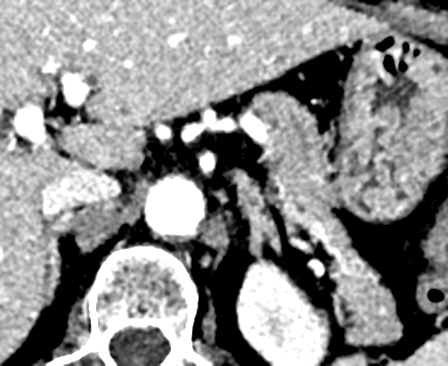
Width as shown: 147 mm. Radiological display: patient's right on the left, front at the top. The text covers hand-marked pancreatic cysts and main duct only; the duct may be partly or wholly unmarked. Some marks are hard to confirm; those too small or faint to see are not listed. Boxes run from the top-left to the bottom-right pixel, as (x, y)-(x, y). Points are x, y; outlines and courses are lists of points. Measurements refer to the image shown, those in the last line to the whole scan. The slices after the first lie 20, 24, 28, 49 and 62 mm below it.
Abdominal CT, portal venous phase, series of 6 axial images, cranial to caudal, soft-tissue window.
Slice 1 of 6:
No pancreatic cyst is seen on this slice. The main duct can be followed for about 9 mm on this slice, about 2 mm in caliber. The main duct runs through (303, 138) (306, 155).
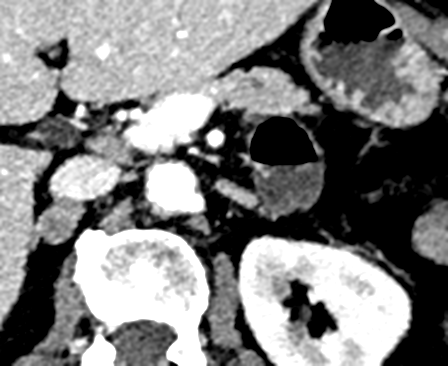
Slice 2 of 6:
No pancreatic cyst is seen on this slice. The main pancreatic duct is cut across, about 2 mm wide. Main duct at (256, 83).
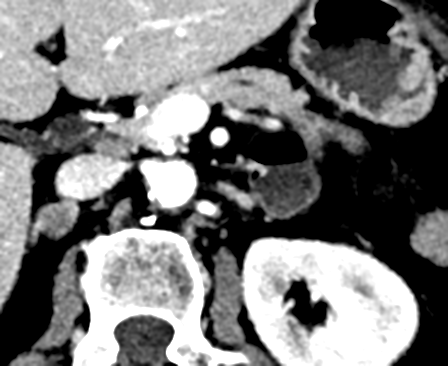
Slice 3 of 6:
The main pancreatic duct is cut across, about 2 mm in caliber. Main duct at (242, 82).
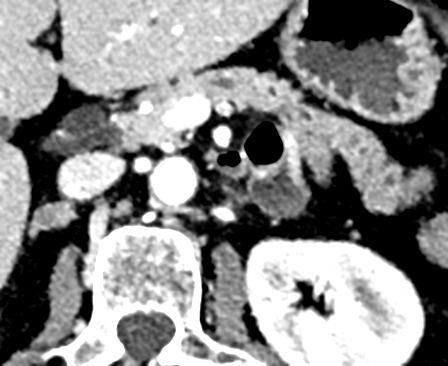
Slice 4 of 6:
This slice shows a cyst in the pancreas, about 3 mm. The main duct can be followed for about 7 mm on this slice, about 2 mm in caliber. Position of the cyst: (272, 92). The main duct runs through (218, 82) (228, 83).
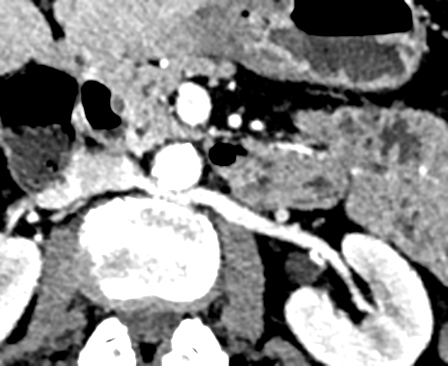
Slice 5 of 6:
This slice shows a cyst in the pancreas, about 6 x 2 mm. The main pancreatic duct is cut across, about 3 mm in caliber. Cyst: (143, 82)-(153, 96). Position of the main duct: (139, 131).
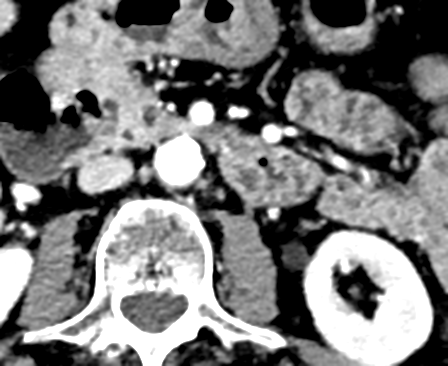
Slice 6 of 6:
There is a pancreatic cyst, measuring about 7 by 4 mm on this slice. Cyst at (143, 105)-(154, 124).
Conclusion: Three pancreatic cysts; the largest measures up to 16 mm. The main duct measures up to about 3 mm.